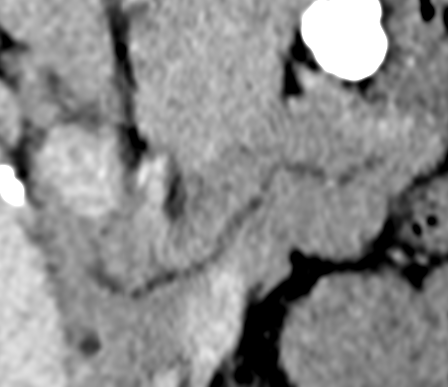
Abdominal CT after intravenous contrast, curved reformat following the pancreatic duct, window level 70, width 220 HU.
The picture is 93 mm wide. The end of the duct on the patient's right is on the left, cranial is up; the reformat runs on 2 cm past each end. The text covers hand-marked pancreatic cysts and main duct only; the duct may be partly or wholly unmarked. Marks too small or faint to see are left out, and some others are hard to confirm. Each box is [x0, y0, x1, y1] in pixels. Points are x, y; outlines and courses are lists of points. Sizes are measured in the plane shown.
FINDINGS: Pancreatic cyst, about 5 mm in this plane. On the reformat it is in the left third, caudal to the duct. It lies about 9 mm from the main duct. The longest visible stretch of the main duct spans about 50 mm, with two further segments on this reformat; it is about 3 mm in caliber. Cyst at (90, 345). The first duct segment runs through 97,270 118,290. Course of the second duct segment: 136,295 171,275 219,251 241,215 275,170 317,174. Course of the third duct segment: 338,181 350,174.
Impression: Cyst in the pancreas. Main pancreatic duct up to about 3 mm in this view.